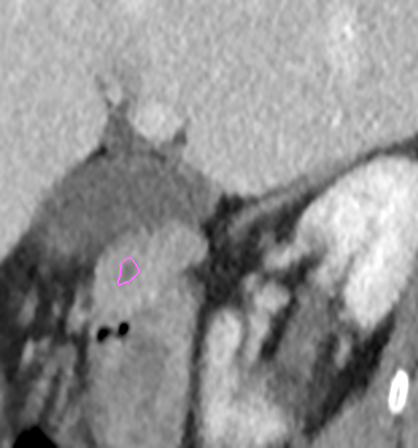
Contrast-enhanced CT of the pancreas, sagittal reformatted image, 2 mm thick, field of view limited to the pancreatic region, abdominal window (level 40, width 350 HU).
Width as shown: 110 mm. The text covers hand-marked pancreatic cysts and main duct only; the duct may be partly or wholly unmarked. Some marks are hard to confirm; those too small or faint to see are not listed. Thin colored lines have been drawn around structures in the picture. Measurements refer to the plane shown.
Findings: The structure outlined in pink is the main pancreatic duct. No pancreatic cyst is seen on this plane. The main pancreatic duct is cut across, about 4 mm in caliber.
IMPRESSION: Main pancreatic duct up to about 4 mm in this view.